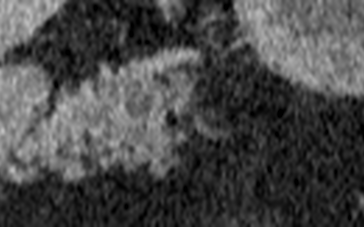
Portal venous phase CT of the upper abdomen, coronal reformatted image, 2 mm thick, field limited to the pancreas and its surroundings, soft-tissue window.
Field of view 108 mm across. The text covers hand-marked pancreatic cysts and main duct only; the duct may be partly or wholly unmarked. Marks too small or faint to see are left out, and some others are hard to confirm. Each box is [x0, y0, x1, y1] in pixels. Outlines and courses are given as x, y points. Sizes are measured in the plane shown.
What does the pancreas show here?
There is a pancreatic cyst, measuring about 10 mm on this plane. It measures about 5 HU. Position of the cyst: [124, 85, 155, 118].